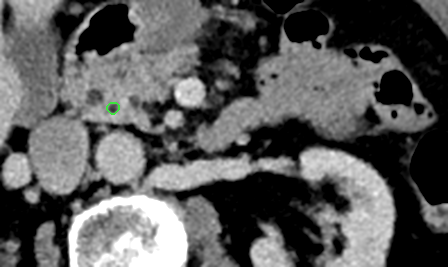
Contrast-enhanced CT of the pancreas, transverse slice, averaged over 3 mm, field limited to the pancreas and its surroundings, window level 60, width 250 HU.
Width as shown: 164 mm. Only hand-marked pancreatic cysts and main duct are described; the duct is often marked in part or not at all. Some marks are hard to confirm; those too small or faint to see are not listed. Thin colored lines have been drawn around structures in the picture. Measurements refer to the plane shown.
Findings: The structure outlined in green is the main pancreatic duct. No pancreatic cyst is seen on this slice. The main duct crosses this plane, about 3 mm wide.
Summary: Main duct up to about 3 mm wide where seen.